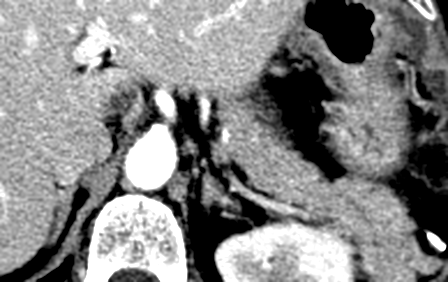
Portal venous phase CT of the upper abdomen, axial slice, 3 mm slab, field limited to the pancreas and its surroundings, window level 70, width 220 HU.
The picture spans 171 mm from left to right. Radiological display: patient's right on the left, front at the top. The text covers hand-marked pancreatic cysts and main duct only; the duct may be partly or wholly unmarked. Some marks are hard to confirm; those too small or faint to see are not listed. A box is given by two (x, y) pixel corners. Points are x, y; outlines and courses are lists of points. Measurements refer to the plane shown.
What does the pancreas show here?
No pancreatic cyst is seen on this slice. A 13 mm stretch of the main pancreatic duct lies in the plane, about 2 mm in caliber. The main duct runs through (350, 201) (366, 219).